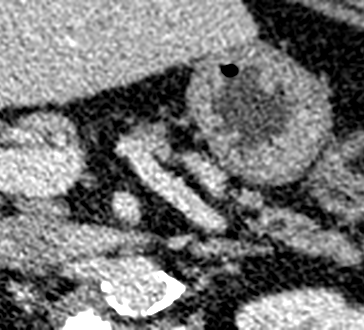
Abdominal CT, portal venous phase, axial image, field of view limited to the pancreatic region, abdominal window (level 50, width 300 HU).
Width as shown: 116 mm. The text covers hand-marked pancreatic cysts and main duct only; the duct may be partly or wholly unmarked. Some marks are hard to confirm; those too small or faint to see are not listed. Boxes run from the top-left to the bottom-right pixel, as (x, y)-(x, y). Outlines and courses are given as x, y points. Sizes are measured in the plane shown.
On this image: There is a pancreatic cyst, measuring about 6 x 4 mm on this slice. Position of the cyst: (221, 189)-(239, 201).
IMPRESSION: Cyst in the pancreas.